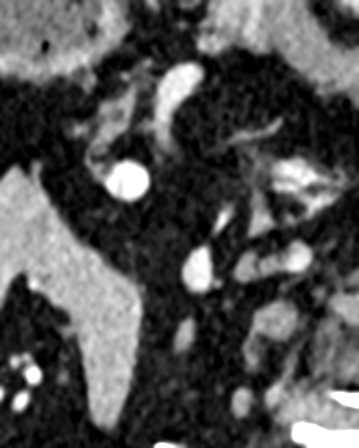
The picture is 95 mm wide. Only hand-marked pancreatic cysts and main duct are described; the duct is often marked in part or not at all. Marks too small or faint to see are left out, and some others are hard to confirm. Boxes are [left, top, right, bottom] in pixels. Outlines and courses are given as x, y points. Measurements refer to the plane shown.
Contrast-enhanced CT of the pancreas, sagittal reformat, field of view limited to the pancreatic region, abdominal window (level 40, width 350 HU).
- Cysts: No pancreatic cyst is seen on this plane.
- Main duct: The main pancreatic duct is cut across, about 2 mm in caliber.
- Position: Position of the main duct: (115, 116).
- Impression: Main duct up to about 2 mm wide where seen.